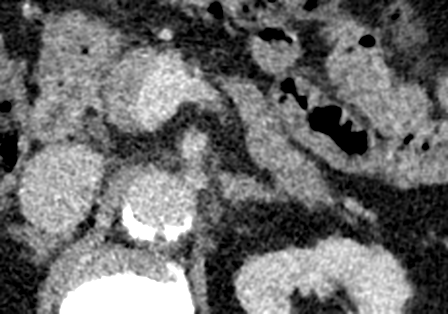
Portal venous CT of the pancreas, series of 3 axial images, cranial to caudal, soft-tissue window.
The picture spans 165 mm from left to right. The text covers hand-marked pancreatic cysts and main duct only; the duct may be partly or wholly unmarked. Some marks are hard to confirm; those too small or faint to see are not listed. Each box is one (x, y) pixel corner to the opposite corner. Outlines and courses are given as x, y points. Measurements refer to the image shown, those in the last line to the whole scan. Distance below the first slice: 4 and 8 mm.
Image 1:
This slice shows a cyst in the pancreas, about 7 by 6 mm. Cyst: (119, 114) to (137, 130).
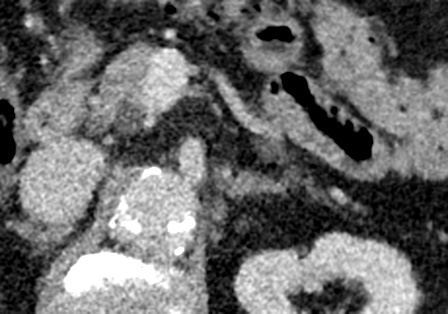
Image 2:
This slice shows a cyst in the pancreas, about 1.4 x 1.2 cm. Outline of the cyst: 121,100 124,100 131,105 139,106 145,111 145,118 141,128 134,133 123,133 119,131 115,125 115,114.
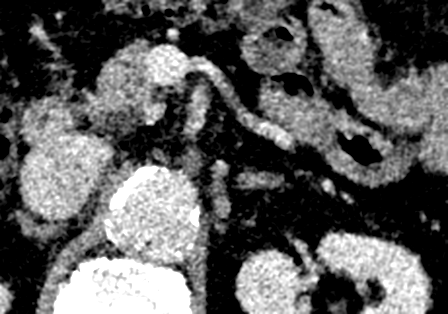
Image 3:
There is a pancreatic cyst, measuring about 9 x 7 mm on this slice. The edge of the cyst runs through 129,107 132,107 140,112 143,117 141,121 131,126 127,125 121,113.
IMPRESSION: Pancreatic cyst, up to 14 mm.